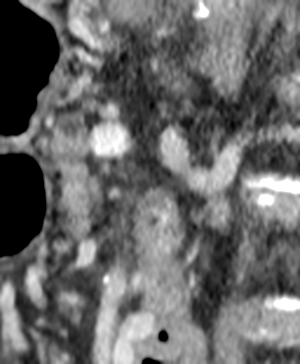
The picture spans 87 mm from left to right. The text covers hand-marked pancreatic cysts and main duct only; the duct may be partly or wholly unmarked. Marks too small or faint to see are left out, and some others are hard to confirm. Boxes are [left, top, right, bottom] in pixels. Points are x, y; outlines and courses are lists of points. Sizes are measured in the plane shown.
Contrast-enhanced CT of the pancreas, sagittal reformat, averaged over 2 mm, window level 40, width 350 HU.
On this image: Pancreatic cystic lesion, about 8 by 5 mm in this plane. Cyst at [61, 114, 84, 134].
Impression: Pancreatic cystic lesion, up to 8 mm.